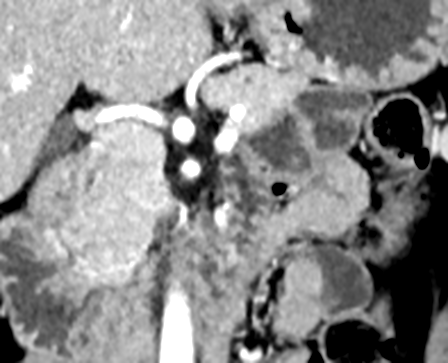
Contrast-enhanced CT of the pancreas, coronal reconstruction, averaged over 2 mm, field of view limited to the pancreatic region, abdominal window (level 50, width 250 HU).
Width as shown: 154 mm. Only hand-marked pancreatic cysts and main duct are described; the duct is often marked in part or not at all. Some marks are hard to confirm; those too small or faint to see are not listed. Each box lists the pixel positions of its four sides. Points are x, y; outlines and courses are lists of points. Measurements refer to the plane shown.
The main pancreatic duct is cut across, about 2 mm in caliber. Position of the main duct: (247, 80).